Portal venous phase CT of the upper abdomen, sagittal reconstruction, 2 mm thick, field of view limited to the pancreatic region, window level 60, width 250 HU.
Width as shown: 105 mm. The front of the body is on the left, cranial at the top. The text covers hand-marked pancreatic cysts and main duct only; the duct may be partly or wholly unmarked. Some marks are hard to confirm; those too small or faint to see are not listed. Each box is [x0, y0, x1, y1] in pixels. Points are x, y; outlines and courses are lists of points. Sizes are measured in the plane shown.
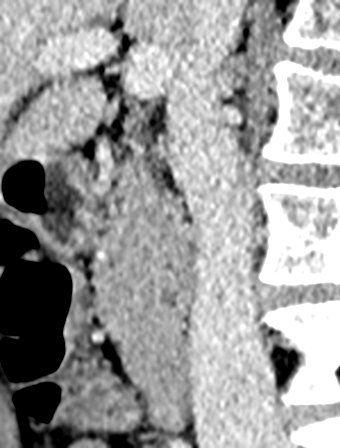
FINDINGS: A cystic lesion is seen in the pancreas; it measures about 7 x 4 mm here. Cyst: [162, 289, 176, 307].
Conclusion: 7 mm cystic lesion in the pancreas.